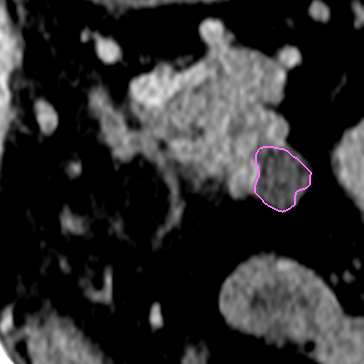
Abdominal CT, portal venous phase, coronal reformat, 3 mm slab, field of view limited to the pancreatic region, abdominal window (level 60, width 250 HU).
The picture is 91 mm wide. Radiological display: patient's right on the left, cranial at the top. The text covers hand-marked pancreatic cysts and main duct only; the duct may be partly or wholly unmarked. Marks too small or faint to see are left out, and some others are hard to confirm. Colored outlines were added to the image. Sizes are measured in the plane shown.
The structure outlined in pink is a cystic lesion of the pancreas. A cyst is seen in the pancreas; it measures about 1.6 x 1.4 cm here. Its attenuation is about 15 HU.